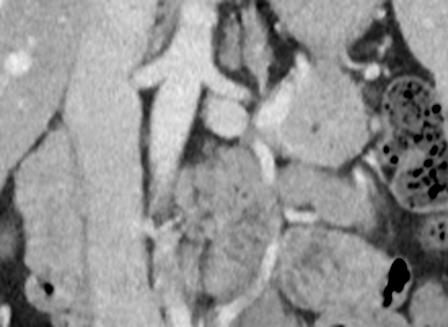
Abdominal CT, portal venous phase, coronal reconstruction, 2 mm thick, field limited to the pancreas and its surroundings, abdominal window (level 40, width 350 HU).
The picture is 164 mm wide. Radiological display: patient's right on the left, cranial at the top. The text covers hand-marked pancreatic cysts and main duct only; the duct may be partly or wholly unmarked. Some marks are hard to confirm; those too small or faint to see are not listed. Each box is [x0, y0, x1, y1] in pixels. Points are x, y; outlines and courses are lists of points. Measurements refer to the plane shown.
No pancreatic cyst is seen on this plane. The main pancreatic duct is cut across, about 3 mm in caliber. Main duct at (315, 126).